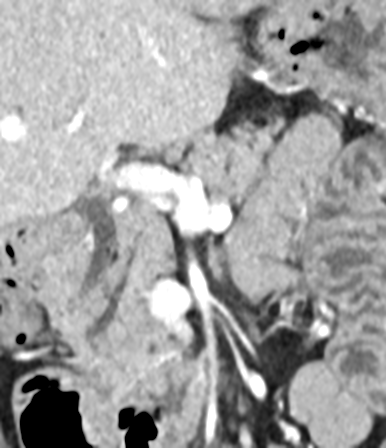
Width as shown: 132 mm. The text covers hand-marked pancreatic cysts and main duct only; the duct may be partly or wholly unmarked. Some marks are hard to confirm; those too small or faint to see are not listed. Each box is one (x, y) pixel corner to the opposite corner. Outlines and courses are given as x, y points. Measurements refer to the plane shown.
Contrast-enhanced CT of the pancreas, coronal reformatted image, 2 mm slab, field limited to the pancreas and its surroundings, abdominal window (level 40, width 350 HU).
The main pancreatic duct can be followed for about 35 mm in one stretch, and one shorter segment is also cut; it is 2 to 5 mm in caliber. Course of the first duct segment: 90,334 107,317 115,293 126,271 131,249. Position of the second duct segment: (227, 168).